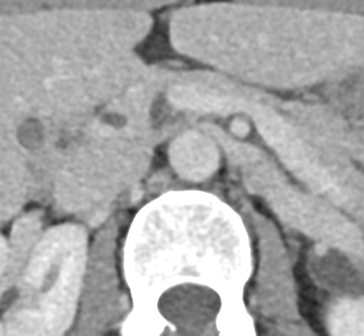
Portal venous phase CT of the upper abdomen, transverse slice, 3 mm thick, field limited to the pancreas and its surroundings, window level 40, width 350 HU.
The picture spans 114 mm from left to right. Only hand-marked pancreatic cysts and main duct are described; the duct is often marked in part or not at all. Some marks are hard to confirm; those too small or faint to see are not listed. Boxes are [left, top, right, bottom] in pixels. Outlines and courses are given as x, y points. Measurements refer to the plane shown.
FINDINGS: Pancreatic cyst, about 12 by 11 mm in this plane. Its attenuation is about 25 HU. The main pancreatic duct meets this plane in two places, about 3 mm in caliber. Position of the cyst: [149, 93, 183, 129]. First duct segment at (283, 112). Position of the second duct segment: (355, 163).
Summary: Cyst in the pancreas. Main duct up to about 3 mm wide where seen.